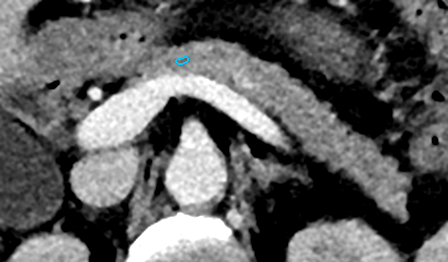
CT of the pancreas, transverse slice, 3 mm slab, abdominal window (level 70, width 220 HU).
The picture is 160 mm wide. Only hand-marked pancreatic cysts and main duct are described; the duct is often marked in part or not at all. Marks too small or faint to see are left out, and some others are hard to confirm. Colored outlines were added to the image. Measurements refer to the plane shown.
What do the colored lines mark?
The structure outlined in blue is the main pancreatic duct. No pancreatic cyst is seen on this slice. The main pancreatic duct is cut across, about 2 mm in caliber.